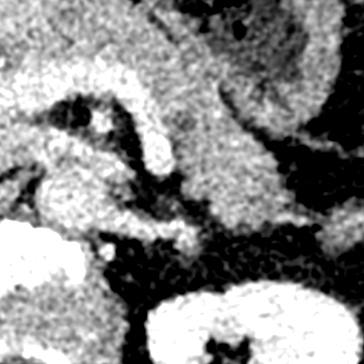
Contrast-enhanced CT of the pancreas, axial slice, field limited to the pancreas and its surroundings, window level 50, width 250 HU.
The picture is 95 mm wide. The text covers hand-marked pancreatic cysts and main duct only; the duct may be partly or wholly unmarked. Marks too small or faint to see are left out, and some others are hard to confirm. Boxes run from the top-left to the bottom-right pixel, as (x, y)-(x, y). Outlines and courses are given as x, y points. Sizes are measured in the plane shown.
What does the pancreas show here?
There is a pancreatic cyst, measuring about 6 x 5 mm on this slice. The main pancreatic duct meets this plane in two places, about 3 mm in diameter. Cyst: (174, 113)-(196, 131). Position of the first duct segment: (69, 45). Position of the second duct segment: (184, 64).